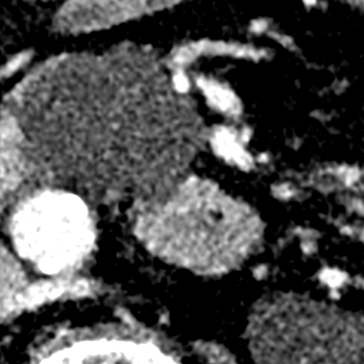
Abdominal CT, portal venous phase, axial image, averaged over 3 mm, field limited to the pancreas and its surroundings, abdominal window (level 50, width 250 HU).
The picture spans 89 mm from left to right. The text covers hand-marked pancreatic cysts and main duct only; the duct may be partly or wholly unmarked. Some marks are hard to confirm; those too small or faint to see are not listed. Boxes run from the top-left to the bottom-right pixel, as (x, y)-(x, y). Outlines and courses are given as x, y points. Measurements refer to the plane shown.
A cyst is seen in the pancreas; it measures about 4.8 x 4.0 cm here. Its attenuation is about 5 HU. The edge of the cyst runs through (118, 44) (133, 44) (154, 52) (162, 60) (173, 88) (194, 100) (206, 127) (202, 146) (178, 185) (168, 195) (153, 200) (128, 197) (108, 203) (56, 184) (26, 160) (22, 151) (22, 133) (13, 117) (13, 103) (44, 65) (80, 52) (99, 56).